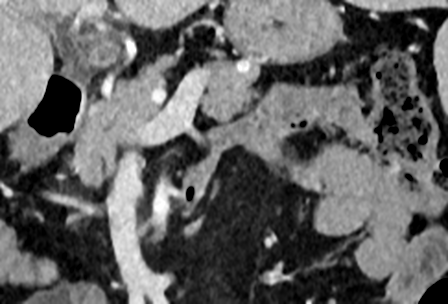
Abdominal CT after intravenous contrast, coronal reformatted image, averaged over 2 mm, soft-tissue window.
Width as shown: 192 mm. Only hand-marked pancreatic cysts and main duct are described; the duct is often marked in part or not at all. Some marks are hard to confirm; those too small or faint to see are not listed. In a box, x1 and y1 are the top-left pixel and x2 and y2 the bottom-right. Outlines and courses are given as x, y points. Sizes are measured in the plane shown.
This plane does not pass through a cyst. The main pancreatic duct is cut across, about 2 mm in caliber. Main duct at (109, 126).